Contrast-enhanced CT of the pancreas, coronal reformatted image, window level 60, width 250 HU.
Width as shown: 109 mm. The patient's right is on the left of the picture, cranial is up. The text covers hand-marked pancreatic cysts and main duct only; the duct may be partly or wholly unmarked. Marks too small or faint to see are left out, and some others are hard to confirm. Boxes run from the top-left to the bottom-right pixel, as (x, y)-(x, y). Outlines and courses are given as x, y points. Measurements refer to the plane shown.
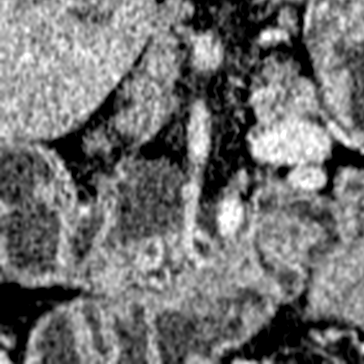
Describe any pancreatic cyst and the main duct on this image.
Pancreatic cystic lesion, about 2.9 x 1.8 cm in this plane. Its attenuation is about 10 HU; the surrounding tissue measures about 75 HU. The main duct crosses this plane, about 3 mm in caliber. Outline of the cyst: (155, 168) (160, 168) (168, 173) (173, 173) (183, 181) (180, 189) (181, 199) (175, 218) (167, 228) (153, 235) (125, 241) (108, 242) (105, 237) (116, 221) (116, 205) (120, 195) (120, 188) (126, 184) (137, 182) (145, 173). Position of the main duct: (287, 94).